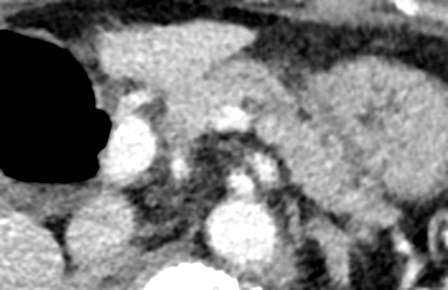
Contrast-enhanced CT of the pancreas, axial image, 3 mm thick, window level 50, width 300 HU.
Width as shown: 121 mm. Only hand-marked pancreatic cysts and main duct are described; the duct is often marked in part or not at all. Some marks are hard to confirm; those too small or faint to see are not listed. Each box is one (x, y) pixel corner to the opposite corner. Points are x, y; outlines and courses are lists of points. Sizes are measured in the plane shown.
Findings: The main pancreatic duct meets this plane in two places, about 2 mm in caliber. First duct segment: (244, 76). Position of the second duct segment: (256, 80).
IMPRESSION: Main pancreatic duct up to about 2 mm in this view.